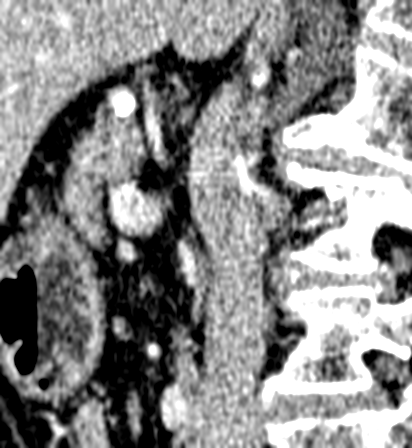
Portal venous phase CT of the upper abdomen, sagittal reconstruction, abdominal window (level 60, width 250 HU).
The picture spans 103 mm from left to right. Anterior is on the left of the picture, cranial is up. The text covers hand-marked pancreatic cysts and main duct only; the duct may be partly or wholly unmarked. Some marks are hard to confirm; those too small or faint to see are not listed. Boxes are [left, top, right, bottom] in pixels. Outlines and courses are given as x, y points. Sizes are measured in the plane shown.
There is a pancreatic cyst, measuring about 5 mm on this plane. Cyst at [193, 238, 208, 257].